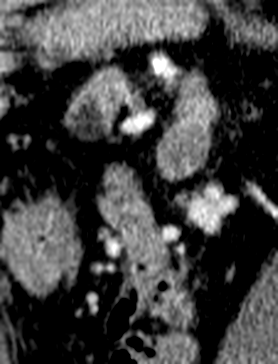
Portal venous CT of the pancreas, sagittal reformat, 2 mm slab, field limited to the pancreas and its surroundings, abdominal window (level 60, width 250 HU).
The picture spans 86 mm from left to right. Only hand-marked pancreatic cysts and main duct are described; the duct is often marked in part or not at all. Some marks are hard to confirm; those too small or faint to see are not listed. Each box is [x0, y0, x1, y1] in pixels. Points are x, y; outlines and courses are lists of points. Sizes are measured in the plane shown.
A cyst is seen in the pancreas; it measures about 10 x 9 mm here. Its attenuation is about 0 HU. It lies less than 1 mm from the main pancreatic duct on this image. The main duct crosses this plane, about 3 mm wide. Cyst: [72, 104, 103, 133]. Position of the main duct: (93, 101).